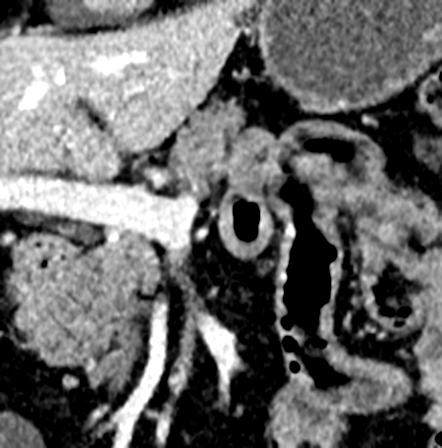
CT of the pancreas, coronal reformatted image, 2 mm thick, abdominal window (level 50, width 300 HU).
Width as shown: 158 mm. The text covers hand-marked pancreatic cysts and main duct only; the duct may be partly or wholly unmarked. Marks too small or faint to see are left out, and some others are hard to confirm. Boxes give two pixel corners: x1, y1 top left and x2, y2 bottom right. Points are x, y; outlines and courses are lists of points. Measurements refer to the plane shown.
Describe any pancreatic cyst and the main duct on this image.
This plane does not pass through a cyst. The main duct crosses this plane, about 3 mm in caliber. Position of the main duct: (198, 144).